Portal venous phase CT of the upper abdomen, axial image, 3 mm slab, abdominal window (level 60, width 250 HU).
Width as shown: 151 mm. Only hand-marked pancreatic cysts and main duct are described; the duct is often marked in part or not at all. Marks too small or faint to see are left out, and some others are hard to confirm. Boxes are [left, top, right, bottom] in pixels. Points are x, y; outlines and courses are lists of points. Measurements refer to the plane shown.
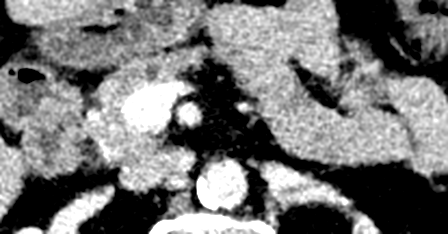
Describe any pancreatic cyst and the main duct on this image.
This slice shows a cyst in the pancreas, about 7 x 5 mm. Cyst at [144, 63, 160, 81].